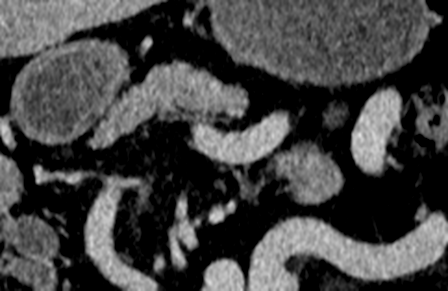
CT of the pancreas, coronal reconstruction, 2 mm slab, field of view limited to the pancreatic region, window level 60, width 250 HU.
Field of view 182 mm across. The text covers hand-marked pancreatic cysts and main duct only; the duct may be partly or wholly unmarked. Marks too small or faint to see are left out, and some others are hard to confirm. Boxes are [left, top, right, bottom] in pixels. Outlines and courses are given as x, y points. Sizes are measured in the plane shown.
Description: A cyst is seen in the pancreas; it measures about 11 by 9 mm here. The main pancreatic duct is cut across, about 2 mm in diameter. Cyst at [323, 103, 346, 125]. Main duct at (182, 90).
Impression: Cyst in the pancreas. Main duct up to about 2 mm wide where seen.